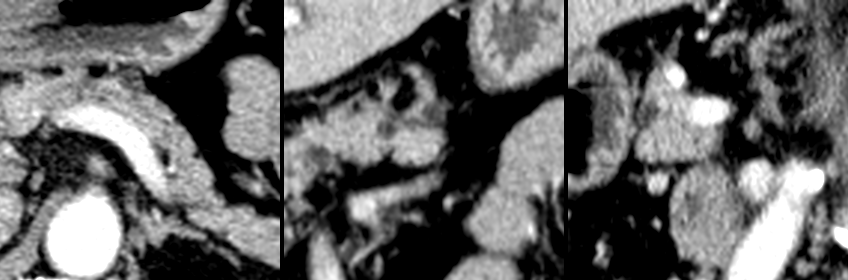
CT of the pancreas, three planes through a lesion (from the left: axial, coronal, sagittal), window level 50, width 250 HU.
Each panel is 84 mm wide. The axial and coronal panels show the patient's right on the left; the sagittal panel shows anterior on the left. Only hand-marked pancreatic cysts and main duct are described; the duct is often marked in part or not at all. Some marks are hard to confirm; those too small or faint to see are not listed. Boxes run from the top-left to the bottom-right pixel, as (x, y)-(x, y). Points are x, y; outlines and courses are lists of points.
Pancreatic cystic lesion, seen in three planes. On these planes it measures about 6 mm transverse, 6 mm anteroposterior and 7 mm craniocaudal. Two further cystic lesions are also in view. The main pancreatic duct is visible on the axial panel, about 2 mm wide. Cyst on the axial panel at (119, 70)-(136, 88). Cyst on the coronal panel at (422, 102)-(440, 124). Position of the cyst on the sagittal panel: (637, 101)-(657, 124).